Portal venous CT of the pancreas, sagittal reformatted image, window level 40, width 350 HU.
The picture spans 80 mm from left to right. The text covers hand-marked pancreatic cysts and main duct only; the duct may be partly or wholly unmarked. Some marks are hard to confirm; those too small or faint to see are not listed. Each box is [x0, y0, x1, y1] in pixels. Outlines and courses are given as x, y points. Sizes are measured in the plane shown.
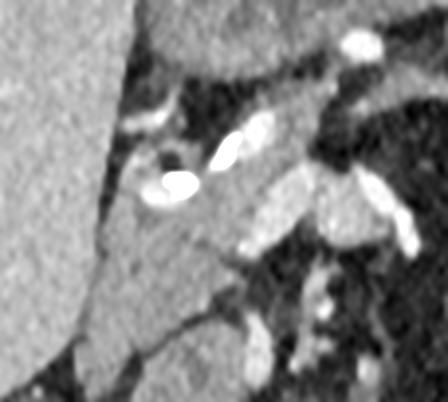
FINDINGS: This plane does not pass through a cyst. The main duct is cut in two separate segments on this plane, about 2 mm in caliber. First duct segment: (142, 220). Position of the second duct segment: (135, 266).
Conclusion: Main pancreatic duct up to about 2 mm in this view.